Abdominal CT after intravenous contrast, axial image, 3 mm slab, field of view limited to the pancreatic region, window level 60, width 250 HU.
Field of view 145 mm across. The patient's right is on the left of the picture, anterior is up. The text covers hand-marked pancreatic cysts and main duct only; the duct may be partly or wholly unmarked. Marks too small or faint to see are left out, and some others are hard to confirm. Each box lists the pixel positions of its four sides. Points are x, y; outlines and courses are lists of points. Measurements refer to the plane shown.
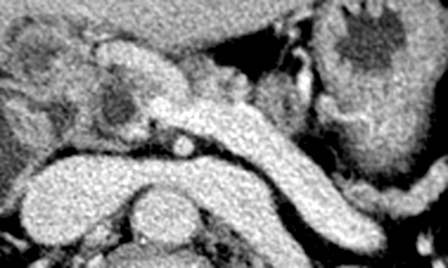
A cystic lesion is seen in the pancreas; it measures about 10 by 5 mm here. The main duct crosses this plane, about 3 mm in caliber. Outline of the cyst: (197, 56) (202, 59) (203, 68) (196, 76) (195, 81) (190, 83) (186, 79) (184, 71) (190, 62). Position of the main duct: (225, 85).